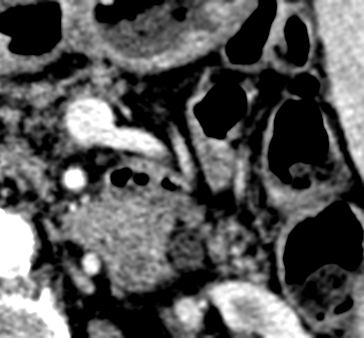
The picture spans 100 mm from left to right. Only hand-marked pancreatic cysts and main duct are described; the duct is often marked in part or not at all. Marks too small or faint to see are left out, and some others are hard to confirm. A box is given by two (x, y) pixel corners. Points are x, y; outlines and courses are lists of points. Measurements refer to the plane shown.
Portal venous phase CT of the upper abdomen, axial image, 3 mm slab, window level 60, width 250 HU.
Description: Pancreatic cyst, about 9 by 8 mm in this plane. Outline of the cyst: (183, 239) (193, 239) (199, 248) (199, 261) (188, 269) (182, 268) (175, 261) (171, 253) (172, 246).
Conclusion: Cyst in the pancreas.